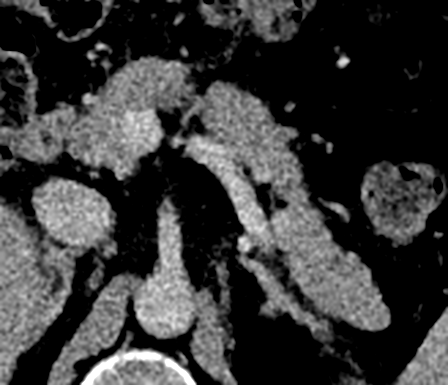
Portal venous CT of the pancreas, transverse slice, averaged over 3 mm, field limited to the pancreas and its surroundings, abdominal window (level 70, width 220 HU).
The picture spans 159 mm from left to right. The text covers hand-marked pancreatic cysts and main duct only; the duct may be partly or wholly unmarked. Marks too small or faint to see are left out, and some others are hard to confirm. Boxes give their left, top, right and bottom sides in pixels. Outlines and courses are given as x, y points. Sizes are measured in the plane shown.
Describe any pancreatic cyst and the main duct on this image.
There is a pancreatic cystic lesion, measuring about 4 mm on this slice. Position of the cyst: (337, 261).